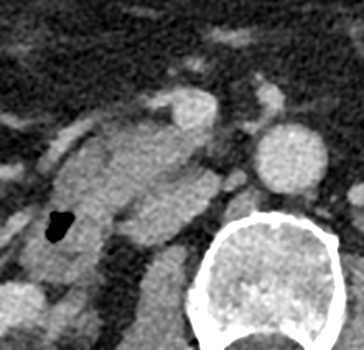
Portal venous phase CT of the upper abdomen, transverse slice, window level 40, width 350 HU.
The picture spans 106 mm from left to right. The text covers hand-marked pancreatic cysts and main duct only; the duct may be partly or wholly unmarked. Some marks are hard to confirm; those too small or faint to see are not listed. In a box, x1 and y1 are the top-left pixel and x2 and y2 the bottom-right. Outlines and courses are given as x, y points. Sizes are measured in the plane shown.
A cyst is seen in the pancreas; it measures about 4 mm here. Position of the cyst: (107, 155).